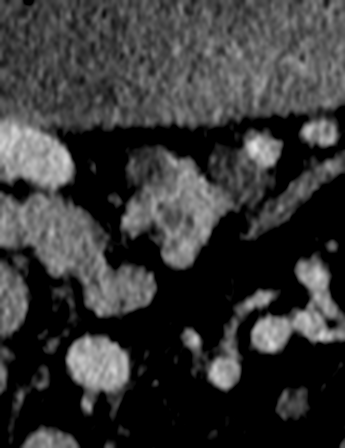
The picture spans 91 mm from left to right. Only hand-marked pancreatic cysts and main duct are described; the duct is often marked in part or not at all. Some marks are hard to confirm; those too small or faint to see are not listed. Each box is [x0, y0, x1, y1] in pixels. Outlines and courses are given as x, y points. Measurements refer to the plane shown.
Abdominal CT, portal venous phase, sagittal reformat, 2 mm thick, abdominal window (level 70, width 220 HU).
Findings: A single pancreatic lesion appears as two separate cystic areas that join on other planes. They are listed from left to right on the picture. The first measures about 1.6 x 1.1 cm. The second is about 20 x 15 mm. Outline of the first part: 141,145 152,145 164,150 160,157 163,163 165,180 163,184 152,187 147,191 149,194 147,200 136,201 132,197 141,191 129,180 124,168 133,158 131,150. The edge of the second part runs through 216,147 239,150 260,170 274,176 274,188 251,204 237,210 223,210 225,197 212,184 209,170 209,152.
IMPRESSION: Pancreatic cyst.